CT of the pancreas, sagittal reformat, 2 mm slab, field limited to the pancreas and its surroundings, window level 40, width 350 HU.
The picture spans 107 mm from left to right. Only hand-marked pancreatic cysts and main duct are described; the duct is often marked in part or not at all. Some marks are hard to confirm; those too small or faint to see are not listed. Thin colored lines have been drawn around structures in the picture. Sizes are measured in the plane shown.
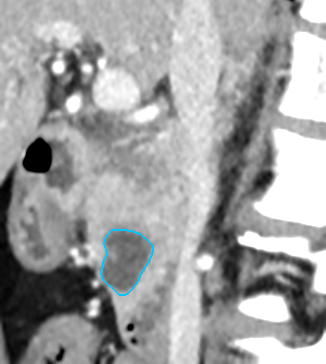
The blue outline marks a pancreatic cyst. This plane shows a cystic lesion in the pancreas, about 2.1 x 1.6 cm. Its attenuation is about 20 HU; the surrounding tissue measures about 115 HU.